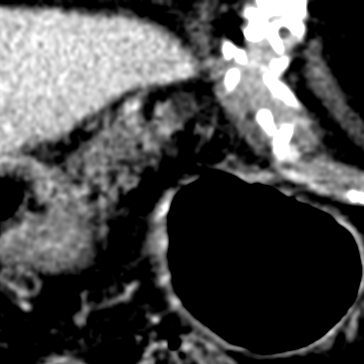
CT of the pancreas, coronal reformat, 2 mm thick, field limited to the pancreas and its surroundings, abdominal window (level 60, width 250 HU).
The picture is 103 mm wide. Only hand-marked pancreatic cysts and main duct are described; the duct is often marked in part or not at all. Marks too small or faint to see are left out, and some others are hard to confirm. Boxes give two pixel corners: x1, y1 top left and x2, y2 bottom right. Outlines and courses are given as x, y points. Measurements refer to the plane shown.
{"cysts": "Pancreatic cystic lesion, about 8 x 7 mm in this plane.", "position": "Cyst at x1=170 y1=93 x2=198 y2=118.", "impression": "Cystic lesion in the pancreas."}